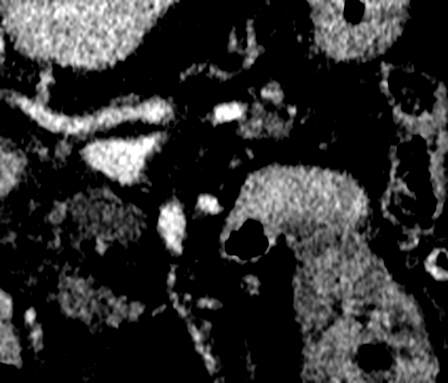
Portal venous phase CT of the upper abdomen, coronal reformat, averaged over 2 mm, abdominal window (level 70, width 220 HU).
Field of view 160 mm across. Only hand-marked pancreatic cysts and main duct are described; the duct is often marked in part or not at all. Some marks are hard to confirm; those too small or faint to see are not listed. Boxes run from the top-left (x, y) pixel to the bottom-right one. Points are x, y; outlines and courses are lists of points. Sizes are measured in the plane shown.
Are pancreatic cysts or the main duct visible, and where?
A cystic lesion is seen in the pancreas; it measures about 28 by 15 mm here. It measures about 0 HU. The edge of the cyst runs through 90,195 102,196 126,204 132,204 141,210 145,215 145,228 138,241 130,243 108,242 100,237 97,237 90,231 85,231 78,228 74,223 70,205 75,200.